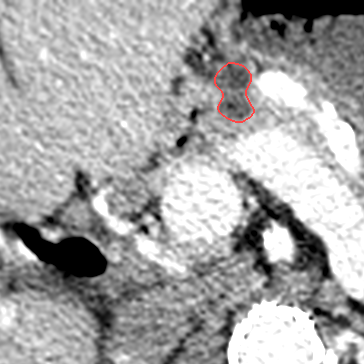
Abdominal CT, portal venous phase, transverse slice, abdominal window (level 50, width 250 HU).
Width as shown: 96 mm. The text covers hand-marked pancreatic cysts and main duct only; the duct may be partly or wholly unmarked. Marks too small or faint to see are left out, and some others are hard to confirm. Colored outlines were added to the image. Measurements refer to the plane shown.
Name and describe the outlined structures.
The red outline marks a pancreatic cyst. This slice shows a cyst in the pancreas, about 16 x 9 mm. Its attenuation is about 20 HU.